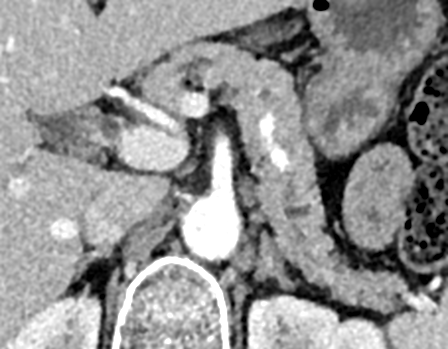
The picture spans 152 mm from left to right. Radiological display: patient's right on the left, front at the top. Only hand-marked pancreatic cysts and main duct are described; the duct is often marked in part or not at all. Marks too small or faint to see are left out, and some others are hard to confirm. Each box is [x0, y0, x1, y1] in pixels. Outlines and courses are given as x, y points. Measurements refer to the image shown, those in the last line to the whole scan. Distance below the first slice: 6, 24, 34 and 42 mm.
CT of the pancreas, series of 5 axial images, cranial to caudal, soft-tissue window.
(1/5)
There is a pancreatic cystic lesion, measuring about 7 x 4 mm on this slice. The main duct is cut in five separate segments on this slice, about 3 mm in diameter. Cyst: [287, 206, 307, 216]. The first duct segment runs through 180,69 210,61. Second duct segment: (264, 95). Third duct segment: (290, 190). Position of the fourth duct segment: (300, 234). Position of the fifth duct segment: (306, 254).
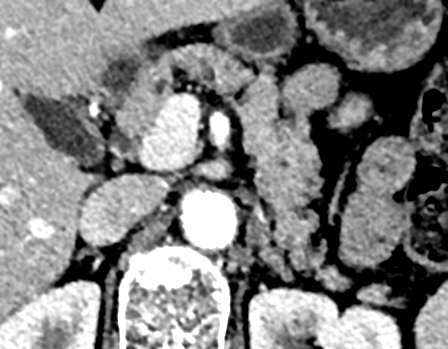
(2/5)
This slice does not pass through a cyst. The main pancreatic duct meets this plane in three places, about 3 mm in diameter. First duct segment at (160, 85). Position of the second duct segment: (273, 125). Position of the third duct segment: (283, 163).
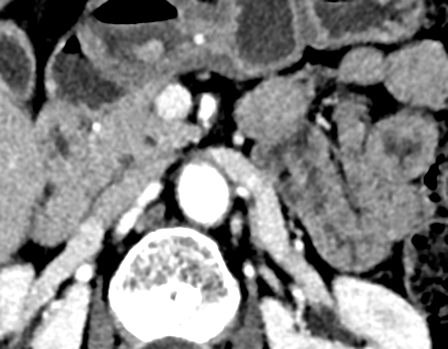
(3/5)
This slice does not pass through a cyst. The main pancreatic duct is cut across, about 4 mm in caliber. Main duct: (149, 140).
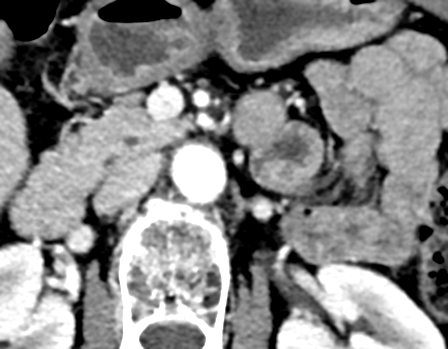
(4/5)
This slice does not pass through a cyst. The main pancreatic duct is cut across, about 3 mm in diameter. Position of the main duct: (130, 141).
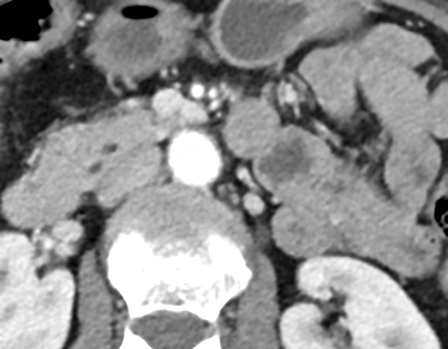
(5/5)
This slice does not pass through a cyst. The main pancreatic duct is cut across, about 4 mm in diameter. Main duct: (109, 148).
Summary: Pancreatic cystic lesion, up to 8 mm. Main pancreatic duct up to about 4 mm.